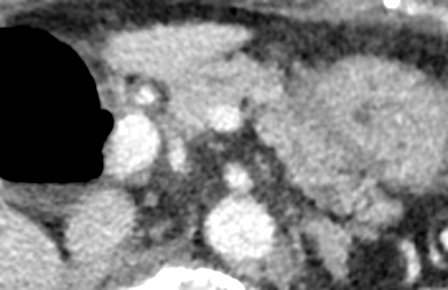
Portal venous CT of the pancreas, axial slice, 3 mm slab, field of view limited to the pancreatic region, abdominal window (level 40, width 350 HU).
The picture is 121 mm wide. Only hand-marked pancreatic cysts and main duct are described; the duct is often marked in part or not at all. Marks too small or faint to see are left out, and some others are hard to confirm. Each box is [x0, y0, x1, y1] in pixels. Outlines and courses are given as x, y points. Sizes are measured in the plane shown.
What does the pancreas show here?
There is a pancreatic cystic lesion, measuring about 8 by 5 mm on this slice. The main pancreatic duct runs in this plane for about 7 mm, about 2 mm in caliber. Outline of the cyst: 315,186 332,186 335,189 337,203 332,209 326,210 322,207 321,196 313,189. Course of the main duct: 213,81 225,81.